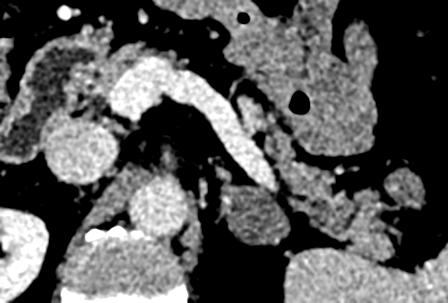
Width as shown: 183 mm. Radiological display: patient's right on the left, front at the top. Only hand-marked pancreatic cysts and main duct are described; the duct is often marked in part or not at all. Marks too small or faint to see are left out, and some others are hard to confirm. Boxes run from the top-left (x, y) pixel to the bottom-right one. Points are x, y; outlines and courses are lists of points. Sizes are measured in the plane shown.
CT of the pancreas, transverse slice, window level 70, width 220 HU.
This slice does not pass through a cyst. The main pancreatic duct is cut across, about 4 mm in caliber. Main duct at (129, 62).